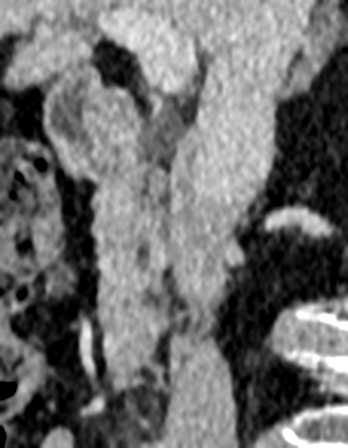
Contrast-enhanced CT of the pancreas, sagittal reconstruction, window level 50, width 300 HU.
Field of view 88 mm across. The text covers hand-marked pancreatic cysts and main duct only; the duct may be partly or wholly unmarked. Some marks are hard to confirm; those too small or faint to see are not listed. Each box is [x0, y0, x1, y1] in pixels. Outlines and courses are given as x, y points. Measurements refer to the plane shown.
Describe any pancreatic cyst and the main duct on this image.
This plane does not pass through a cyst. The main duct crosses this plane, about 3 mm in caliber. Main duct at (150, 298).